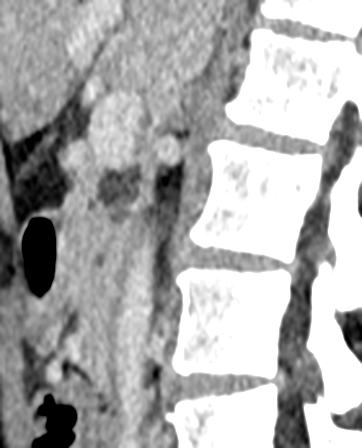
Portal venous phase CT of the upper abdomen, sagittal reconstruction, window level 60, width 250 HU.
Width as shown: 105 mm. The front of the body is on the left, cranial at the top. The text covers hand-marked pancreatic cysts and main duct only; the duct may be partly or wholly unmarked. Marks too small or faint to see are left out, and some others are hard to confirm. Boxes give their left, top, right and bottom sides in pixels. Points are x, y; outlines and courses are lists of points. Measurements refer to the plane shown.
Description: This plane shows three cystic areas. They are listed from left to right, the upper first where one lies above another. The first is about 5 mm. The second measures about 1.5 x 1.2 cm. The third measures about 5 mm. The second and third are parts of one lesion that join on other planes. The second measures about 20 HU. The main duct crosses this plane, about 3 mm in diameter. Position of the first area: left=92, top=251, right=103, bottom=266. Position of the second area: left=97, top=165, right=140, bottom=205. Third area at (118, 217). Main duct at (91, 203).
IMPRESSION: Two cystic lesions of the pancreas on this image. Main duct up to about 3 mm wide where seen.